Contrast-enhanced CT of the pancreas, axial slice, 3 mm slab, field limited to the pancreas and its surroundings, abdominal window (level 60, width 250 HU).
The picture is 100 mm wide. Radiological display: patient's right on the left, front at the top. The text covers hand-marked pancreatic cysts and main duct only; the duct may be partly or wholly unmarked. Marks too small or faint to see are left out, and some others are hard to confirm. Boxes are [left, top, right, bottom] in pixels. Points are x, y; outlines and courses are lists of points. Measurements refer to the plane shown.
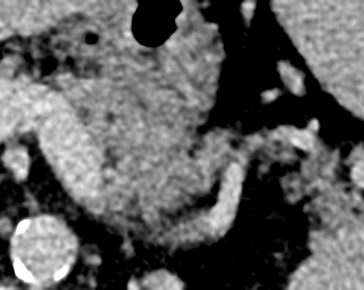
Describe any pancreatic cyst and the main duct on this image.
Pancreatic cystic lesion, about 3 mm in this plane. Position of the cyst: (109, 116).